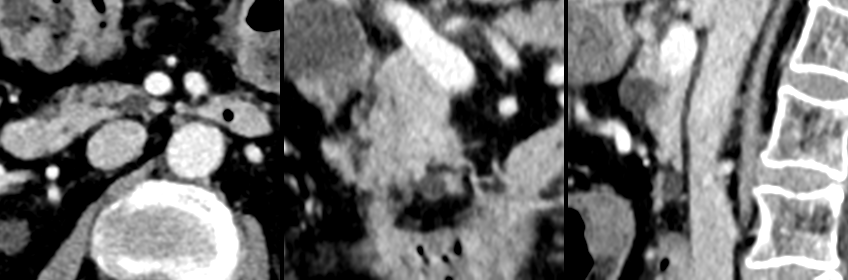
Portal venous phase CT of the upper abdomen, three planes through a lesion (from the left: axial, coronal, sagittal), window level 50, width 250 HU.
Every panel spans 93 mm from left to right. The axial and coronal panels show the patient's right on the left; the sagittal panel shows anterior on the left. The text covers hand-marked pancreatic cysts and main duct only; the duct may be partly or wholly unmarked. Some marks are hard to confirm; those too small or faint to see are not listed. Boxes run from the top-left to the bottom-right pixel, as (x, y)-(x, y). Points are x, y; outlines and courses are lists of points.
- Lesion: All three panels show a cyst in the pancreas. Dimensions on these planes: 9 (transverse) x 7 (AP) x 14 (craniocaudal) mm. One further cyst is also in view.
- Measurements: The central lesion measures about 10 HU.
- Position: Outline of the cyst on the axial panel: (131, 94) (139, 95) (147, 101) (147, 108) (144, 111) (128, 112) (123, 108) (123, 99). Outline of the cyst on the coronal panel: (431, 161) (439, 167) (445, 189) (444, 194) (433, 202) (424, 197) (418, 185) (425, 175) (427, 166). Outline of the cyst on the sagittal panel: (668, 161) (672, 163) (674, 169) (681, 178) (681, 194) (676, 199) (666, 203) (663, 200) (662, 193) (662, 182) (664, 176) (662, 168).
- Impression: Pancreatic cyst, up to 14 mm.